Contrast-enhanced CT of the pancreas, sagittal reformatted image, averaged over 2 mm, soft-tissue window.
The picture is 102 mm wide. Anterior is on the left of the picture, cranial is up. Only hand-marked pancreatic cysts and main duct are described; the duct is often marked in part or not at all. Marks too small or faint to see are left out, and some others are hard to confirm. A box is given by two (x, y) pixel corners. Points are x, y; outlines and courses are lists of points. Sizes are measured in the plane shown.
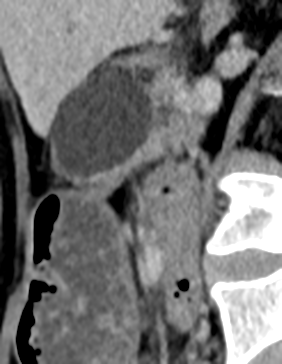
Findings: This plane shows a cystic lesion in the pancreas, about 50 x 33 mm. Its attenuation is about 10 HU; the surrounding tissue measures about 65 HU. Cyst at (47, 67)-(156, 180).
Impression: Pancreatic cystic lesion.